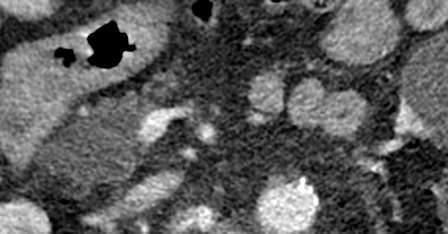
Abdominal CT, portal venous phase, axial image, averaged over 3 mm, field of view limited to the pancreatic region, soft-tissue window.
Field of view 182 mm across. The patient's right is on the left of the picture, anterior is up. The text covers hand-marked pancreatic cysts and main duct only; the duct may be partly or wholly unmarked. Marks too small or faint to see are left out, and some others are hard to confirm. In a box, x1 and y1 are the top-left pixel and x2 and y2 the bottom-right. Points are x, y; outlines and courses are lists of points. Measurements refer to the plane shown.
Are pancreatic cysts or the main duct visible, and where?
This slice shows a cystic lesion in the pancreas, about 4.4 x 3.1 cm. Its attenuation is about 0 HU. The edge of the cyst runs through 101,101 125,104 138,116 138,124 132,135 133,160 131,163 131,168 125,175 117,179 111,178 93,183 79,182 60,170 58,170 52,165 44,162 39,157 39,151 44,145 50,142 61,133 65,127 73,123 78,117 86,115.